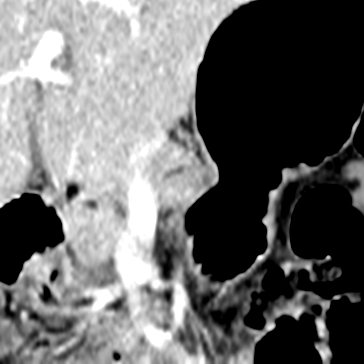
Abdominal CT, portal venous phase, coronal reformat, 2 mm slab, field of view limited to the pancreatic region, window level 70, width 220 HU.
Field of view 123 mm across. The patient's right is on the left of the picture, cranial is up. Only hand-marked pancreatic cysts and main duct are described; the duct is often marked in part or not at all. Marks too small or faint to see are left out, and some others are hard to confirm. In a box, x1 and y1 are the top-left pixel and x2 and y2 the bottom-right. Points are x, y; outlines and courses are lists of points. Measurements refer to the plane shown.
The main pancreatic duct meets this plane in two places, about 3 mm in caliber. First duct segment: (91, 204). Course of the second duct segment: 169,173 179,170.